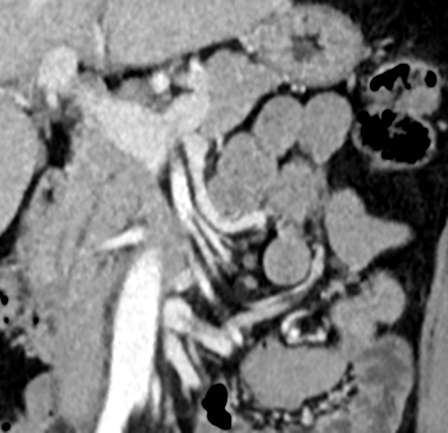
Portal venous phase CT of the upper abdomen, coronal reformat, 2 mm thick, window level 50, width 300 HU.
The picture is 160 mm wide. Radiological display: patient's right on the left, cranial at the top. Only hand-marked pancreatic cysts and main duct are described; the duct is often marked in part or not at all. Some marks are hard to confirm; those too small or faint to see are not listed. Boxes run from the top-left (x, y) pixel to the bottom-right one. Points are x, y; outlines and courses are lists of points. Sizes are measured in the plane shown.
On this image: This plane does not pass through a cyst. The main duct is cut in two separate segments on this plane, about 3 mm wide. First duct segment: (80, 240). Second duct segment at (112, 176).
Conclusion: Main pancreatic duct up to about 3 mm in this view.